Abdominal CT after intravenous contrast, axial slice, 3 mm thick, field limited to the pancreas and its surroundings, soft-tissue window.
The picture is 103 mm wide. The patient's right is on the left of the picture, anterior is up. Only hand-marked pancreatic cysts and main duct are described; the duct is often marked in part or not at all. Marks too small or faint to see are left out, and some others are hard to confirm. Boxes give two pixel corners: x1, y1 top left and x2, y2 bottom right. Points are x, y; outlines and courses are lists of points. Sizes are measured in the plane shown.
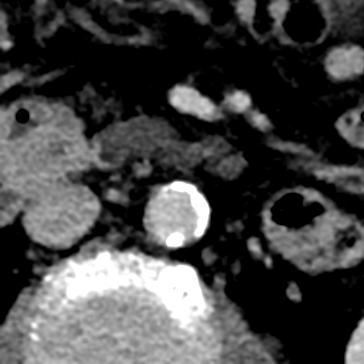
- Cysts: Pancreatic cystic lesion, about 36 x 12 mm in this plane.
- Measurements: It measures about 5 HU.
- Position: The edge of the cyst runs through 144,117 159,118 170,126 174,131 176,141 182,147 211,141 222,142 236,157 236,164 228,171 220,173 200,164 187,162 181,152 178,152 172,157 167,157 163,154 139,156 121,148 114,138 118,126 126,120.
- Impression: Pancreatic cystic lesion.